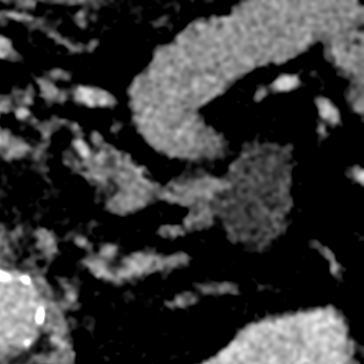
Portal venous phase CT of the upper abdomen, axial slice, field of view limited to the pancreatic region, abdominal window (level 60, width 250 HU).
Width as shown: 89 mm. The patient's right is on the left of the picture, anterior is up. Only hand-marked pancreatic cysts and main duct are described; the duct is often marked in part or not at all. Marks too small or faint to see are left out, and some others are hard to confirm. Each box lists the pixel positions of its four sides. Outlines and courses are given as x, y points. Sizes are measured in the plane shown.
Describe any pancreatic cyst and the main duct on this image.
There is a pancreatic cystic lesion, measuring about 28 x 19 mm on this slice. Its attenuation is about -5 HU. Position of the cyst: left=217, top=140, right=293, bottom=253.